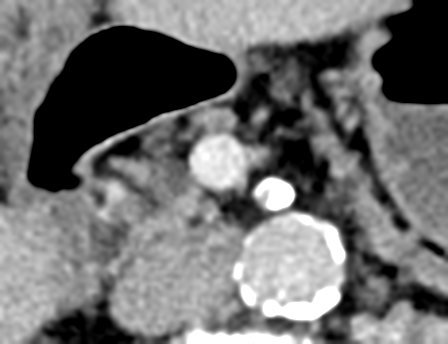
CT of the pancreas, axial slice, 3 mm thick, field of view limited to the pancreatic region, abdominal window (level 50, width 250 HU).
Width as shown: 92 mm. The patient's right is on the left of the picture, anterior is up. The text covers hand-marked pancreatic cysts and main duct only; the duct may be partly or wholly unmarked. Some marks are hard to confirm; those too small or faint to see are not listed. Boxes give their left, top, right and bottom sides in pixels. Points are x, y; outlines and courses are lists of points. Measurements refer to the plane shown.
There are two pancreatic cystic lesions in view. From left to right on the picture: The first measures about 6 x 5 mm. The second measures about 10 by 6 mm. The second measures about 15 HU. First cyst: left=279, top=61, right=304, bottom=91. Position of the second cyst: left=317, top=176, right=355, bottom=210.